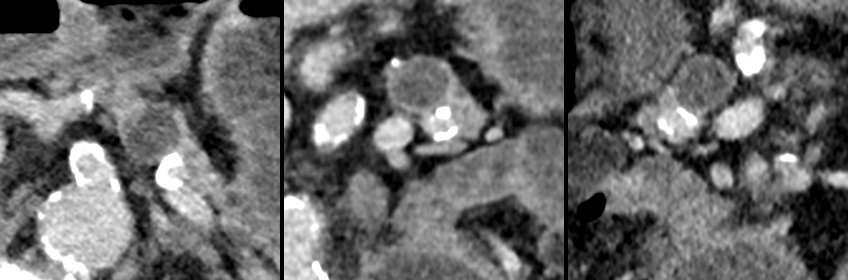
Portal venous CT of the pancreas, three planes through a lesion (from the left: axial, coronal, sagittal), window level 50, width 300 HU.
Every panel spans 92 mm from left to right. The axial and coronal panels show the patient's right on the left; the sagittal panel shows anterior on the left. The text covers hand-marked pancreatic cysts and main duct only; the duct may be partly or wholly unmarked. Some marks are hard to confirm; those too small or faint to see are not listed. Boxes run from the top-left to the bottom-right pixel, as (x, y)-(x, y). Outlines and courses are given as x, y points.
All three panels show a cystic lesion in the pancreas. Here it spans about 19 mm from side to side, 19 mm from front to back and 18 mm from top to bottom. Its attenuation is about 20 HU. The main duct can be seen on the coronal panel, about 3 mm in diameter. Outline of the cyst on the axial panel: (147, 106) (162, 106) (167, 108) (175, 119) (180, 136) (178, 142) (174, 146) (143, 162) (136, 159) (129, 150) (125, 138) (125, 121). Outline of the cyst on the coronal panel: (412, 58) (425, 58) (434, 61) (446, 72) (448, 77) (448, 84) (443, 96) (424, 108) (414, 105) (399, 105) (393, 98) (392, 87) (395, 81) (395, 76) (404, 63). The edge of the cyst on the sagittal panel runs through (698, 57) (703, 57) (707, 60) (716, 62) (721, 69) (729, 71) (732, 79) (728, 86) (729, 92) (721, 103) (692, 110) (679, 103) (676, 97) (676, 89) (677, 82) (682, 75) (684, 68) (692, 60).